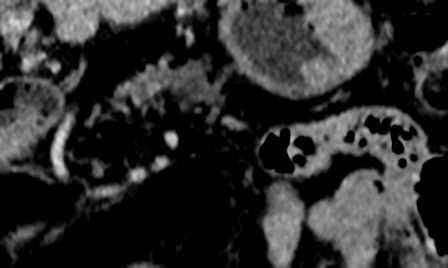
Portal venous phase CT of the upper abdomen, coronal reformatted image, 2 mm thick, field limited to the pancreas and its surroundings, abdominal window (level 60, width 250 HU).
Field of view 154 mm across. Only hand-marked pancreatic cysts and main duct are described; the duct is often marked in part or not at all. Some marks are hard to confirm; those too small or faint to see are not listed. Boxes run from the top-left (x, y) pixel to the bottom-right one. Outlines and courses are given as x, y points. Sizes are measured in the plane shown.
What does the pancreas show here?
This plane shows a cyst in the pancreas, about 10 x 8 mm. Outline of the cyst: 189,81 195,82 200,88 199,91 191,97 194,102 193,104 185,103 176,98 173,94 176,87.